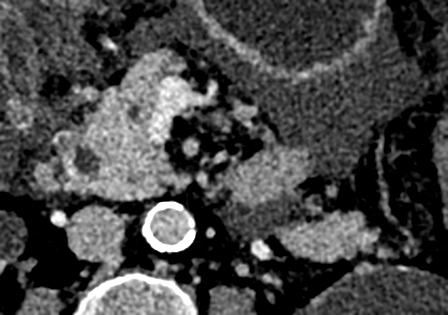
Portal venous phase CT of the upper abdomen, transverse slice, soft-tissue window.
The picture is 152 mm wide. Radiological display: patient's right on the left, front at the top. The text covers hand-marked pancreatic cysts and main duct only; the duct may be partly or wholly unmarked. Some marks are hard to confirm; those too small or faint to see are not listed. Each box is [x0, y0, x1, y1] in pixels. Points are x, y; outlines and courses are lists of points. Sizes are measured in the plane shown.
On this image: The main duct crosses this plane, about 4 mm in caliber. Main duct: (132, 113).
Summary: Main pancreatic duct up to about 4 mm in this view.